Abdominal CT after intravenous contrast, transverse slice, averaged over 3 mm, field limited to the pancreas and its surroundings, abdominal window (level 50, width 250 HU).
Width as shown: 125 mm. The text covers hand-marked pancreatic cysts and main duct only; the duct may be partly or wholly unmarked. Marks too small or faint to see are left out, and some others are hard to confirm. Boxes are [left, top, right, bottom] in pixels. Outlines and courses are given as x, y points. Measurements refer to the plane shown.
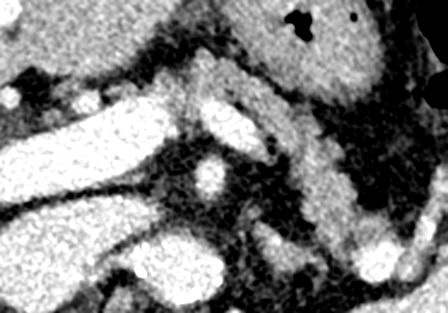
FINDINGS: A cystic lesion is seen in the pancreas; it measures about 4 mm here. Cyst: (295, 113).
Impression: Cystic lesion in the pancreas.